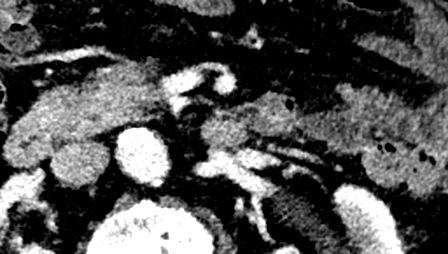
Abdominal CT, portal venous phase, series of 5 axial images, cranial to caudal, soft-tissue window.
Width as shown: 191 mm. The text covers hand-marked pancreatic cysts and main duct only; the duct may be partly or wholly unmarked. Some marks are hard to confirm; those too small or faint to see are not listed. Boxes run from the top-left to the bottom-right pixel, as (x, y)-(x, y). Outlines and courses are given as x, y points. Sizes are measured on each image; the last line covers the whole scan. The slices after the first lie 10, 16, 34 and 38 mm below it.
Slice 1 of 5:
A cyst is seen in the pancreas; it measures about 7 by 6 mm here. The main duct crosses this plane, about 4 mm in caliber. Position of the cyst: (145, 58)-(157, 72). Main duct at (94, 117).
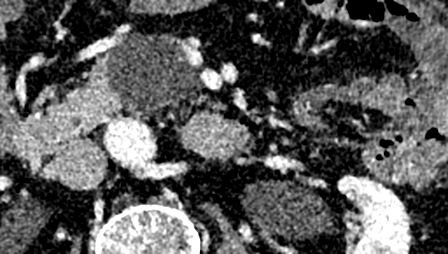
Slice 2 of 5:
A cyst is seen in the pancreas; it measures about 44 by 36 mm here. It measures about 10 HU. The main pancreatic duct is cut across, about 4 mm in diameter. Outline of the cyst: (134, 33) (158, 37) (168, 35) (180, 39) (188, 61) (199, 67) (200, 89) (193, 98) (183, 102) (188, 108) (186, 116) (175, 114) (174, 103) (161, 105) (149, 112) (138, 110) (132, 105) (124, 104) (110, 87) (106, 75) (106, 54) (114, 45). Position of the main duct: (76, 121).
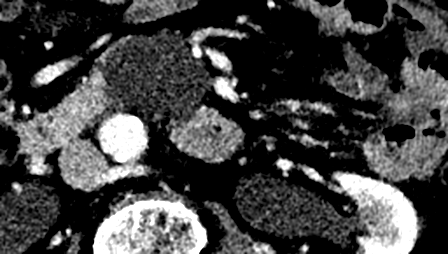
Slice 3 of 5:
Pancreatic cyst, about 4.8 x 4.0 cm in this plane. Its attenuation is about 5 HU. Outline of the cyst: (159, 30) (170, 30) (181, 34) (186, 39) (192, 55) (201, 59) (205, 63) (205, 66) (211, 77) (209, 88) (198, 103) (194, 112) (190, 116) (182, 119) (169, 117) (154, 121) (126, 111) (107, 96) (105, 91) (105, 80) (100, 72) (100, 64) (119, 41) (134, 35) (144, 35) (149, 37).
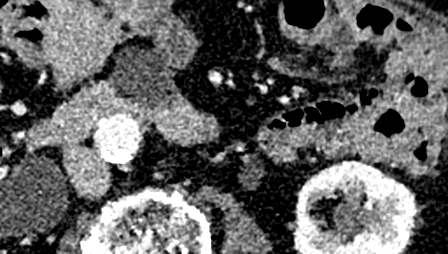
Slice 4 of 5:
There is a pancreatic cyst, measuring about 31 x 25 mm on this slice. Outline of the cyst: (131, 46) (138, 46) (146, 50) (155, 50) (163, 57) (166, 75) (173, 86) (174, 94) (157, 109) (151, 109) (140, 103) (135, 103) (130, 100) (122, 98) (110, 84) (110, 78) (115, 64) (114, 56) (121, 49).
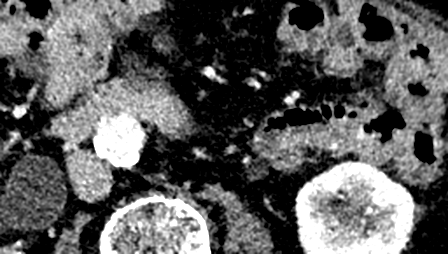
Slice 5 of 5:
There is a pancreatic cyst, measuring about 19 x 13 mm on this slice. The edge of the cyst runs through (128, 50) (132, 50) (139, 53) (151, 66) (151, 72) (157, 78) (156, 80) (151, 80) (140, 90) (137, 90) (132, 87) (126, 81) (121, 72) (121, 56).
IMPRESSION: One cyst in the pancreas, 50 mm.